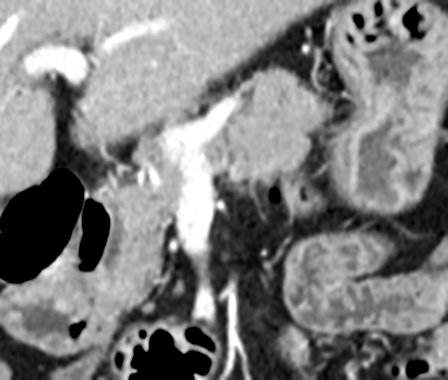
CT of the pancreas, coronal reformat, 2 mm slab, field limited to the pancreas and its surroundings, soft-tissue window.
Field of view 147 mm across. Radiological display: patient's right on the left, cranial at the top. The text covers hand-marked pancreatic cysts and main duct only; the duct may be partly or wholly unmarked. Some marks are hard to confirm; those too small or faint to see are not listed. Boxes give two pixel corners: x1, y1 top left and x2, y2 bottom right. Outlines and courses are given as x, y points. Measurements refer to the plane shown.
{"main duct": "The main duct crosses this plane, about 2 mm wide.", "position": "Position of the main duct: (282, 97).", "impression": "Main pancreatic duct up to about 2 mm in this view."}